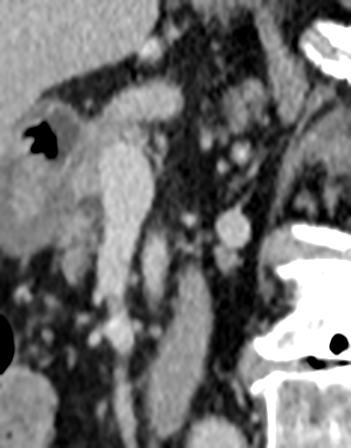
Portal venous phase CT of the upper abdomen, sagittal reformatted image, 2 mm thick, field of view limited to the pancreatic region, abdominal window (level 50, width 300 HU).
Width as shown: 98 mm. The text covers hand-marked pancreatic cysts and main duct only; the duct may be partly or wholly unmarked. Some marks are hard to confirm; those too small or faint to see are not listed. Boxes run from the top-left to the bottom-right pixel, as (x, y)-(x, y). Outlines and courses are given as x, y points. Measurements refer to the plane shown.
There is a pancreatic cyst, measuring about 4 mm on this plane. Cyst: (91, 199).